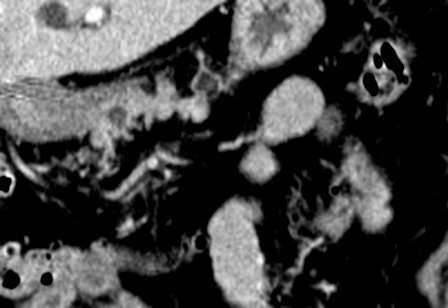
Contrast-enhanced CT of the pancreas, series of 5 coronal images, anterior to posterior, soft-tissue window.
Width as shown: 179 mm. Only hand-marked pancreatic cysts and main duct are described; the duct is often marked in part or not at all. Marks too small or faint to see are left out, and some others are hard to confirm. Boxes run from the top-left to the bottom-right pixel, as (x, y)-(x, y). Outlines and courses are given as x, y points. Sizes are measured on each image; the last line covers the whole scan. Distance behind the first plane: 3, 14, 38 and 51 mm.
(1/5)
This plane shows a cystic lesion in the pancreas, about 7 mm. Cyst: (109, 106)-(125, 122).
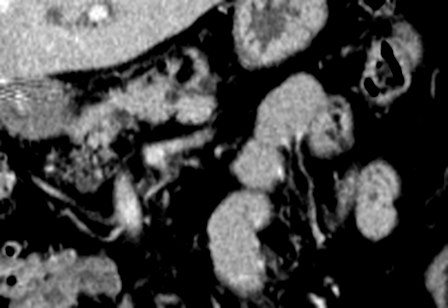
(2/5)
There are three pancreatic cystic lesions in view. From left to right on the picture: The first is about 6 x 4 mm. The second is about 8 by 6 mm. The third measures about 7 x 6 mm. First cyst: (112, 109)-(127, 117). Second cyst: (165, 85)-(179, 103). Third cyst: (199, 76)-(212, 92).
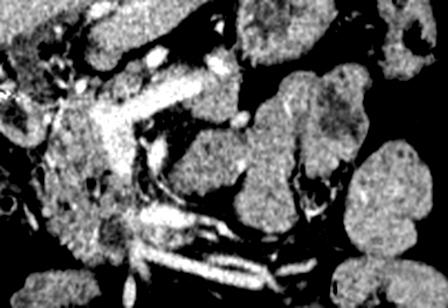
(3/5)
Pancreatic cystic lesion, about 15 by 12 mm in this plane. It measures about 10 HU. The main duct is cut in two separate segments on this plane, about 2 mm wide. Outline of the cyst: (112, 216) (121, 225) (126, 226) (126, 241) (124, 245) (115, 252) (109, 252) (105, 248) (99, 241) (98, 234) (102, 220) (104, 218). First duct segment at (82, 132). Second duct segment: (227, 90).
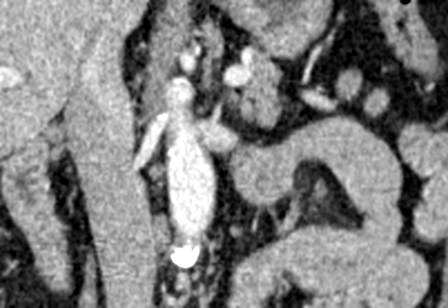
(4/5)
A cystic lesion is seen in the pancreas; it measures about 4 mm here. Position of the cyst: (252, 101).
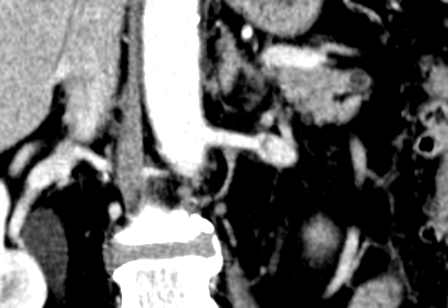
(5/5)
Pancreatic cystic lesion, about 9 x 7 mm in this plane. It measures about 10 HU. Outline of the cyst: (355, 67) (361, 69) (367, 76) (365, 83) (362, 86) (355, 89) (353, 88) (350, 81) (351, 71).
Conclusion: Six cystic lesions of the pancreas, the largest 15 mm. Main pancreatic duct up to about 3 mm.